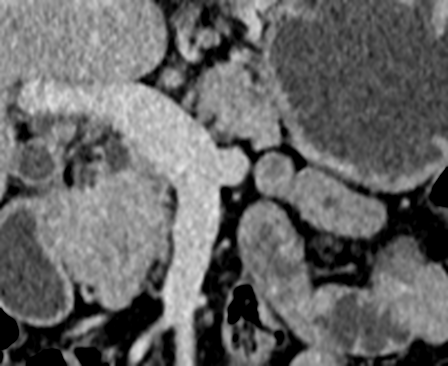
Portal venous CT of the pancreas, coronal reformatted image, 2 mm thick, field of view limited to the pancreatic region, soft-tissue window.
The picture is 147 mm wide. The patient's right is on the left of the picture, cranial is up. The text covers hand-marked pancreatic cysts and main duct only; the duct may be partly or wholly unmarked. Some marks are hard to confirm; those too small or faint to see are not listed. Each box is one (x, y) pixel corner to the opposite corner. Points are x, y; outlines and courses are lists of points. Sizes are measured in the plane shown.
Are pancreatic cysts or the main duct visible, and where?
This plane does not pass through a cyst. The main duct is cut in two separate segments on this plane, about 3 mm in caliber. Course of the first duct segment: 124,251 125,233. Second duct segment: (256, 95).